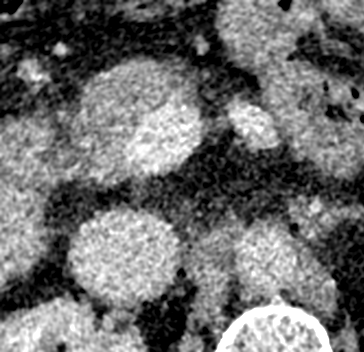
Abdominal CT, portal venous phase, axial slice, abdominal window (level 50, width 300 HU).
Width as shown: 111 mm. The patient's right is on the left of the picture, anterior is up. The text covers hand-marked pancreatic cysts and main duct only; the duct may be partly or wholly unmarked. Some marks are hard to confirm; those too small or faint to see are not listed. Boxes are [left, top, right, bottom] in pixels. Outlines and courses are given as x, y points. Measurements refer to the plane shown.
Pancreatic cyst, about 4 mm in this plane. Cyst: (97, 132).